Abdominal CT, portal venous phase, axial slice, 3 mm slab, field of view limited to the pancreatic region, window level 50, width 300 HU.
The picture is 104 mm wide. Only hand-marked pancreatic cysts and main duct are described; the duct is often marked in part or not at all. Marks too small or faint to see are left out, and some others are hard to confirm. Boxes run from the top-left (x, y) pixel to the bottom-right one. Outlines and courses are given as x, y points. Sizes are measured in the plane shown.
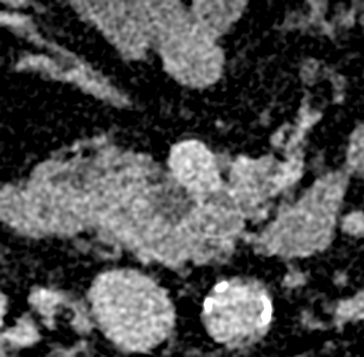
Pancreatic cystic lesion, about 18 x 12 mm in this plane. Its attenuation is about 10 HU; the surrounding tissue measures about 80 HU. Cyst: (147, 166) to (193, 222).